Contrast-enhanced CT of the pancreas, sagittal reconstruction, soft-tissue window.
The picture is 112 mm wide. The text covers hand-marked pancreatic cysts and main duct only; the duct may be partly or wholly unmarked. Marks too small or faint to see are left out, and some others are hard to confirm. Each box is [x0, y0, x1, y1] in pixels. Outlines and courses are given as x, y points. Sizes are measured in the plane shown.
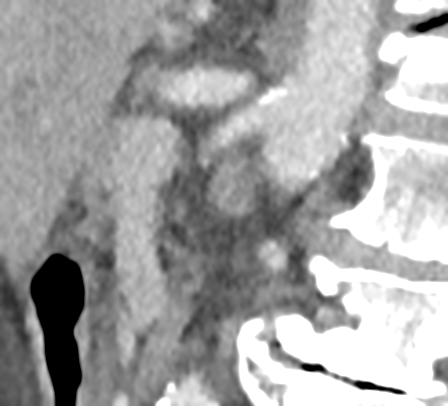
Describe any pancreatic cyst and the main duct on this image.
The main pancreatic duct is cut across, about 3 mm wide. Position of the main duct: (105, 196).